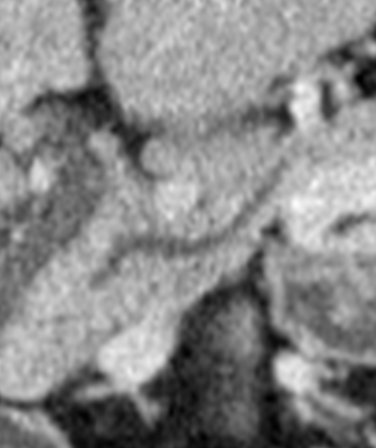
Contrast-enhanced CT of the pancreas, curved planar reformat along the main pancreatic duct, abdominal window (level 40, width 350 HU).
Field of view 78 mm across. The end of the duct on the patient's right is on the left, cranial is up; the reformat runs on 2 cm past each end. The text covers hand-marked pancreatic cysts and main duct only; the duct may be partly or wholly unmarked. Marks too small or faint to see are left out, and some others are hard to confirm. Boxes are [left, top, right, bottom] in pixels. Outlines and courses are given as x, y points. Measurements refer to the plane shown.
Description: The main pancreatic duct runs in this plane for about 50 mm, about 4 mm in diameter. Course of the main duct: 95,281 122,249 180,247 220,236 260,196 282,163.
Impression: Main pancreatic duct up to about 4 mm in this view.